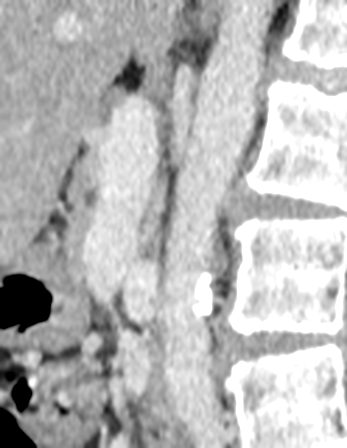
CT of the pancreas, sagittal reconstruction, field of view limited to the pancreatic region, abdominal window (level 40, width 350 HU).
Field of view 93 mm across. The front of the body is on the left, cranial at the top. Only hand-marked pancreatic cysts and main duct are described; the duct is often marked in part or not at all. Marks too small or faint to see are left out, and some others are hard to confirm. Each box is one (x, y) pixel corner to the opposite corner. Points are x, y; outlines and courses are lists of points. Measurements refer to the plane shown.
FINDINGS: No pancreatic cyst is seen on this plane. The main duct crosses this plane, about 5 mm in caliber. Main duct: (89, 196).
IMPRESSION: Main pancreatic duct up to about 5 mm in this view.